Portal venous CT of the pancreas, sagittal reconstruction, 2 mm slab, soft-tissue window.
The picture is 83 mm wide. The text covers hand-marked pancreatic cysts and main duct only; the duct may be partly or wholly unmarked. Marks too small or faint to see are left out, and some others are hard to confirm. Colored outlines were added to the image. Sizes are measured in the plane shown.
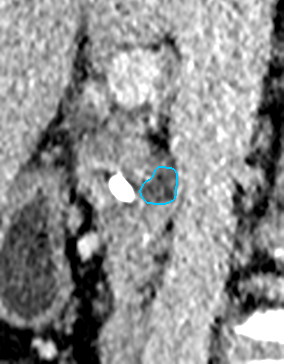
The structure outlined in blue is a cystic lesion of the pancreas. A cyst is seen in the pancreas; it measures about 12 by 9 mm here. It measures about 25 HU.